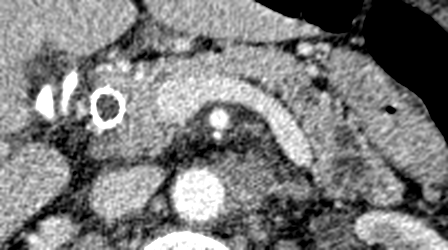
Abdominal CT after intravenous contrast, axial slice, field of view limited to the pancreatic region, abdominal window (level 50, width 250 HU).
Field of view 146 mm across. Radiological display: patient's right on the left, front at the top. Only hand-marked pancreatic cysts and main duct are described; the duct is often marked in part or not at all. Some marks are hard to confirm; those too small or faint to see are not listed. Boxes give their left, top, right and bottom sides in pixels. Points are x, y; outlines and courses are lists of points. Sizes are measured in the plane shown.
{"cysts": "This slice shows a cyst in the pancreas, about 2.7 x 1.4 cm.", "measurements": "Its attenuation is about 10 HU.", "main duct": "The main pancreatic duct is cut across, about 2 mm wide.", "position": "The edge of the cyst runs through (337, 126) (346, 126) (352, 130) (359, 145) (359, 152) (370, 165) (368, 176) (375, 181) (384, 182) (387, 189) (386, 192) (377, 187) (374, 193) (370, 195) (361, 180) (353, 182) (346, 178) (340, 185) (337, 186) (330, 183) (332, 165) (341, 155) (334, 137) (334, 130). Main duct at (163, 75).", "impression": "27 mm cyst in the pancreas. Main pancreatic duct up to about 2 mm in this view."}